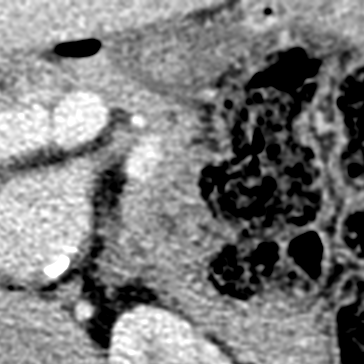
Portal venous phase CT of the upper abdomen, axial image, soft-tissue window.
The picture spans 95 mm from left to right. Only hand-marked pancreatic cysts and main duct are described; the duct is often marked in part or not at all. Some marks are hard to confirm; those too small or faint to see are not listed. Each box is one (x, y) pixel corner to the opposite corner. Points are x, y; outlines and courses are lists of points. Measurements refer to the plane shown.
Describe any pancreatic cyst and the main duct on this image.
This slice shows a cystic lesion in the pancreas, about 4 mm. The main duct crosses this plane, about 2 mm in diameter. Cyst at (172, 118). Main duct at (66, 89).